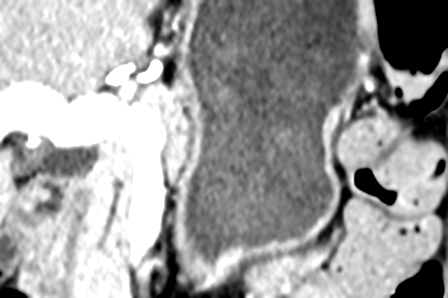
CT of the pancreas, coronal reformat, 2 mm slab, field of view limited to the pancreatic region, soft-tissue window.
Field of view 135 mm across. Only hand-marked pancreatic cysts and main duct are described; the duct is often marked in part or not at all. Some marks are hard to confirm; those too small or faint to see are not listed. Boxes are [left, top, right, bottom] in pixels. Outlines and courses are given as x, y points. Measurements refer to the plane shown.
Description: The main pancreatic duct is cut across, about 3 mm in caliber. Main duct: (117, 184).
Conclusion: Main pancreatic duct up to about 3 mm in this view.